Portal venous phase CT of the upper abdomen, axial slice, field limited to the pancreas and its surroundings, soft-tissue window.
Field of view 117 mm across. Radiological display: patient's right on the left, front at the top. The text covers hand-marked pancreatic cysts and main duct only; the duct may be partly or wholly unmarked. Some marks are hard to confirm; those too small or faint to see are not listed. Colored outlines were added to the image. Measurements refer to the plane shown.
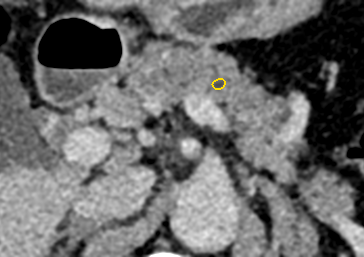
The yellow outline marks a pancreatic cyst. There is a pancreatic cystic lesion, measuring about 4 mm on this slice.